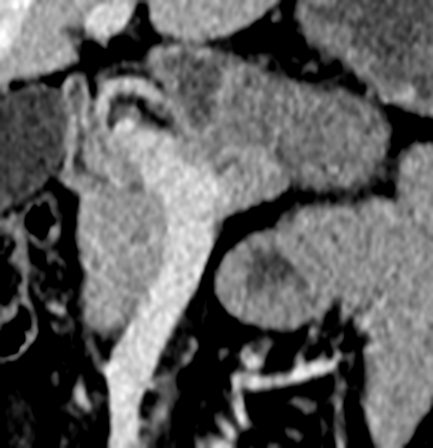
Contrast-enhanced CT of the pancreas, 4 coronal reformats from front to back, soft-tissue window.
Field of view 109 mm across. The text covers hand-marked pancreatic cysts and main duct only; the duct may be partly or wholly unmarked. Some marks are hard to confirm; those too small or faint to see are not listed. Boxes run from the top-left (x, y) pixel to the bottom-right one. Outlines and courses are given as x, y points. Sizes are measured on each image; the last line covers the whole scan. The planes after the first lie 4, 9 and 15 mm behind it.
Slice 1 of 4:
The main pancreatic duct meets this plane in two places, about 2 mm in diameter. First duct segment at (132, 187). Position of the second duct segment: (223, 166).
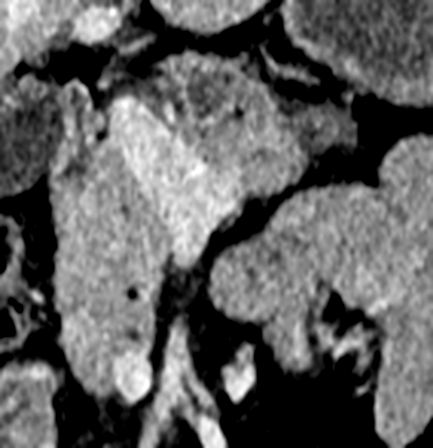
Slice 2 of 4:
This plane shows a cyst in the pancreas, about 4 mm. The main pancreatic duct is cut across, about 3 mm wide. Cyst: (131, 292). Main duct at (125, 210).
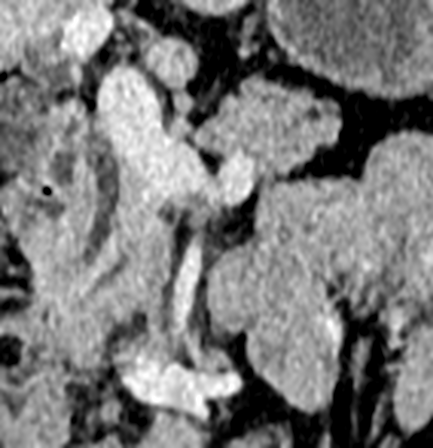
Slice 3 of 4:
There is a pancreatic cyst, measuring about 5 mm on this plane. An 11 mm stretch of the main pancreatic duct lies in the plane, about 2 mm wide. Cyst at (312, 114). The main duct runs through 101,281 124,259.
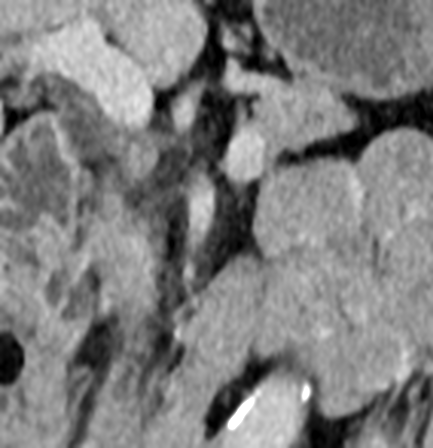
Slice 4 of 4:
No pancreatic cyst is seen on this plane. The main pancreatic duct is cut across, about 3 mm wide. Position of the main duct: (68, 313).
Summary: Two cystic lesions of the pancreas, the largest 5 mm. Main pancreatic duct up to about 3 mm.